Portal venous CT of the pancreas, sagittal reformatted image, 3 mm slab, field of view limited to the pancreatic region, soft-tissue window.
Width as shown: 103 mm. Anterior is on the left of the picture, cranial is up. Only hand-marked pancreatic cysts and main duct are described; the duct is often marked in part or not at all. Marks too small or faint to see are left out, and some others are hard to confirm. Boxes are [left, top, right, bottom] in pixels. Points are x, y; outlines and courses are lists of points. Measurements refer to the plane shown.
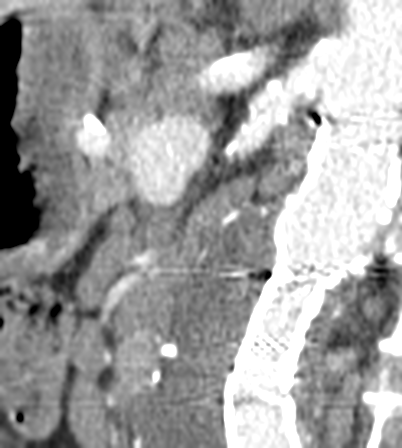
FINDINGS: This plane does not pass through a cyst. The main duct crosses this plane, about 3 mm in diameter. Main duct at (108, 162).
Conclusion: Main pancreatic duct up to about 3 mm in this view.